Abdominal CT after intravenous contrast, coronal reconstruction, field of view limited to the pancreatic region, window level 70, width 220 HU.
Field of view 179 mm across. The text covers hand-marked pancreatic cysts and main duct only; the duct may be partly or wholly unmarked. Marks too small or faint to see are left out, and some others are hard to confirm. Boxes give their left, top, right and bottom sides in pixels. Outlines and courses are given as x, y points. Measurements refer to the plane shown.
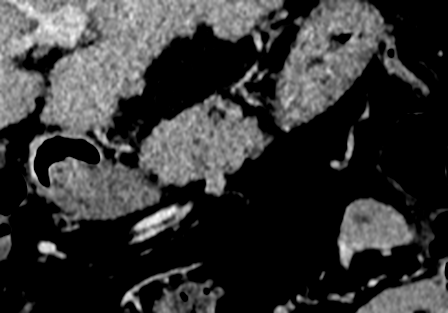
There are two pancreatic cysts in view. From left to right on the picture: The first measures about 4 mm. The second is about 4 mm. First cyst at (196, 141). Second cyst at (253, 150).